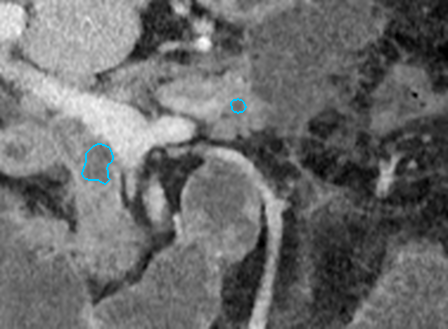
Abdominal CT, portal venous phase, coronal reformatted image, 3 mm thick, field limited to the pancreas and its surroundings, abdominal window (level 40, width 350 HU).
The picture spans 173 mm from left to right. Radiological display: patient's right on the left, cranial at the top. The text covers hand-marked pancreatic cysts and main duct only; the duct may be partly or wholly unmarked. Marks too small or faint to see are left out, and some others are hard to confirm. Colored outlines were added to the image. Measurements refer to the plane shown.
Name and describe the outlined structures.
The blue outline marks the main pancreatic duct. No pancreatic cyst is seen on this plane. The main duct is cut in two separate segments on this plane, 4 to 8 mm in caliber.